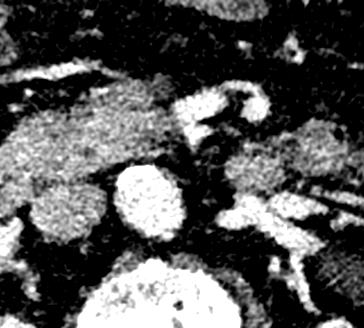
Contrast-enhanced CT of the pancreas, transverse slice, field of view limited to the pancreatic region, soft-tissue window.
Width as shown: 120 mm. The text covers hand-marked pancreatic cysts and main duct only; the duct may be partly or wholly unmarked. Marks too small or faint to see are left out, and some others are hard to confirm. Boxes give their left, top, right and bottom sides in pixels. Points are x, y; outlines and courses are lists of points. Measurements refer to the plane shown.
Pancreatic cyst, about 7 x 6 mm in this plane. The main pancreatic duct is cut across, about 4 mm in diameter. Cyst: left=152, top=75, right=168, bottom=94. Position of the main duct: (86, 152).